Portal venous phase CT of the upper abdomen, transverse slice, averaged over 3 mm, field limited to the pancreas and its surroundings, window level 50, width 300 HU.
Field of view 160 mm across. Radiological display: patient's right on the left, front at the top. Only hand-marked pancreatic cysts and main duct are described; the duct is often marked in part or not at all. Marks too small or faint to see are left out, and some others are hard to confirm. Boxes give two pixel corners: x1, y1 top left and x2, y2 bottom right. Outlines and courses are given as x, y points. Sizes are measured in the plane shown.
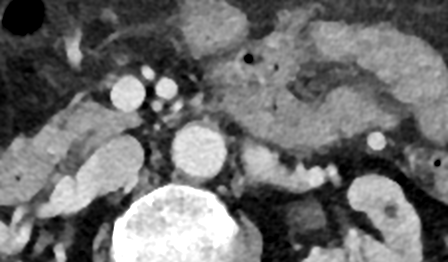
FINDINGS: The main duct crosses this plane, about 4 mm wide. Position of the main duct: (89, 133).
Conclusion: Main pancreatic duct up to about 4 mm in this view.